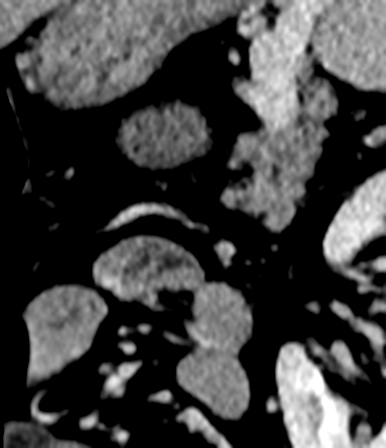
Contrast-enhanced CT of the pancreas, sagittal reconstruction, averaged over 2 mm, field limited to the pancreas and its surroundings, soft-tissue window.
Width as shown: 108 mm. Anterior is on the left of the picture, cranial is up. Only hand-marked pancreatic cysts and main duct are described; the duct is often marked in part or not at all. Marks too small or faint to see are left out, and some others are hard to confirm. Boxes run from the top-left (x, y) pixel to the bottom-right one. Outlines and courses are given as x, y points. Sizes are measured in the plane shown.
- Cysts: This plane does not pass through a cyst.
- Main duct: The main duct crosses this plane, about 3 mm in caliber.
- Position: Main duct at (276, 170).
- Impression: Main duct up to about 3 mm wide where seen.